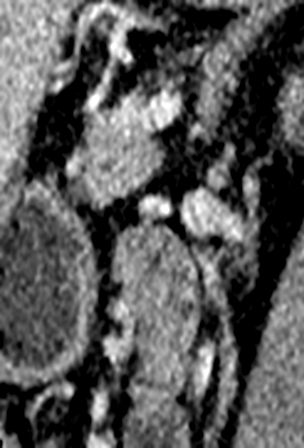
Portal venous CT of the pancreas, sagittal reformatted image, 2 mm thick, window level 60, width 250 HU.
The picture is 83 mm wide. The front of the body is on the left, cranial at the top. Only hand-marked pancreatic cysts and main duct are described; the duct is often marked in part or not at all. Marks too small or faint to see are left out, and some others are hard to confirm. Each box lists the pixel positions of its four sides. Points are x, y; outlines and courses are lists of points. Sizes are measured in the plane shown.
On this image: No pancreatic cyst is seen on this plane. The main duct crosses this plane, about 2 mm in diameter. Main duct: (107, 167).
Summary: Main duct up to about 2 mm wide where seen.